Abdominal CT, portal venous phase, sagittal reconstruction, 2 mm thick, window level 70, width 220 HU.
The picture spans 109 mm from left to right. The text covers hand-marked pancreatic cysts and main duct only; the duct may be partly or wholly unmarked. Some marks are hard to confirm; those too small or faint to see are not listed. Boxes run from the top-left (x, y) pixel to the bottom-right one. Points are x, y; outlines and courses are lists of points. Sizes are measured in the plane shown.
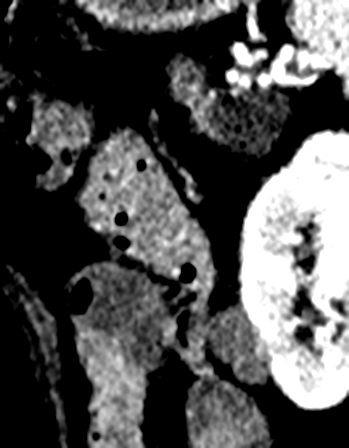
There is a pancreatic cystic lesion, measuring about 26 by 20 mm on this plane. It measures about 0 HU. Cyst: (208, 89) to (288, 150).